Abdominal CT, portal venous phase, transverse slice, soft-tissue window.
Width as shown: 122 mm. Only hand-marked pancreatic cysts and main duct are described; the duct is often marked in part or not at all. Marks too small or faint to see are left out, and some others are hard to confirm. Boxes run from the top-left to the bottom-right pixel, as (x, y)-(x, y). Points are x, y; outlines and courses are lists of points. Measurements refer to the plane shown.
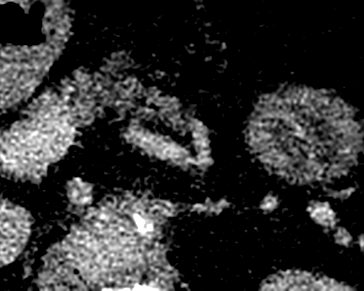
FINDINGS: Pancreatic cystic lesion, about 16 by 12 mm in this plane. Its attenuation is about 5 HU. Outline of the cyst: (120, 55) (127, 55) (131, 59) (129, 69) (131, 83) (120, 96) (117, 98) (111, 98) (104, 92) (97, 74) (109, 58).
Impression: Cystic lesion in the pancreas.